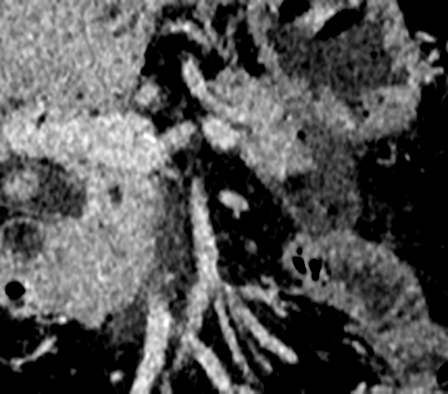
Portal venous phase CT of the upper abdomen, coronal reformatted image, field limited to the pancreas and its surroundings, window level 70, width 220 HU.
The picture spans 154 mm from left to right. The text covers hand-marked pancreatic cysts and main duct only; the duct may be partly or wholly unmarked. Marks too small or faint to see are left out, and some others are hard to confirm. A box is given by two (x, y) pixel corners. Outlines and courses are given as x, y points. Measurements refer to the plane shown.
Description: No pancreatic cyst is seen on this plane. The main duct crosses this plane, about 4 mm in diameter. Main duct at (114, 191).
Summary: Main duct up to about 4 mm wide where seen.